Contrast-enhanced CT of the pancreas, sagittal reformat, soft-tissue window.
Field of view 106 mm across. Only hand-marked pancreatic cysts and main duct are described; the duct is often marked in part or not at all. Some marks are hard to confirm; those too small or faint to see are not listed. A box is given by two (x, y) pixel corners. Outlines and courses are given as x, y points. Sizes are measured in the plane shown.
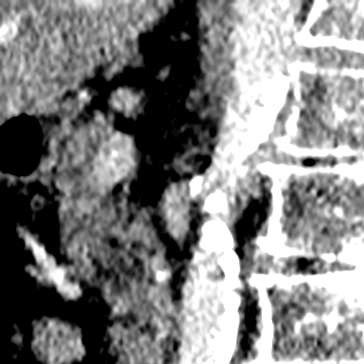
On this image: This plane shows a cyst in the pancreas, about 4 mm. Position of the cyst: (74, 171).
Impression: Pancreatic cyst.